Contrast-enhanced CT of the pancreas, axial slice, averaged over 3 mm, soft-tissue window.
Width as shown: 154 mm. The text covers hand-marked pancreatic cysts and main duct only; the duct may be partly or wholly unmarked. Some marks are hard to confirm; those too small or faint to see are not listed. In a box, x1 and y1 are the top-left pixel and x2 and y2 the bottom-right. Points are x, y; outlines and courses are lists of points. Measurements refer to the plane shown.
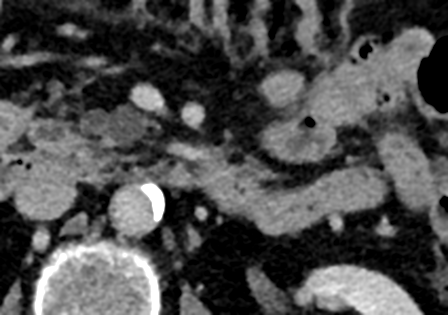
There is a pancreatic cyst, measuring about 22 by 13 mm on this slice. It measures about 5 HU. Cyst at x1=83 y1=107 x2=146 y2=145.